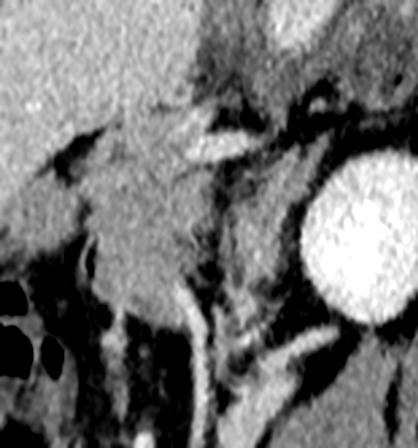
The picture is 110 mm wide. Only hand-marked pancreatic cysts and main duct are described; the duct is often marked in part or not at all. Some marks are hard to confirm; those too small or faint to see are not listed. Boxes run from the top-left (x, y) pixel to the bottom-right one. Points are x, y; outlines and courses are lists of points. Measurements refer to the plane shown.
Portal venous phase CT of the upper abdomen, sagittal reconstruction, soft-tissue window.
On this image: No pancreatic cyst is seen on this plane. The main duct crosses this plane, about 4 mm in diameter. Main duct: (117, 156).
IMPRESSION: Main pancreatic duct up to about 4 mm in this view.